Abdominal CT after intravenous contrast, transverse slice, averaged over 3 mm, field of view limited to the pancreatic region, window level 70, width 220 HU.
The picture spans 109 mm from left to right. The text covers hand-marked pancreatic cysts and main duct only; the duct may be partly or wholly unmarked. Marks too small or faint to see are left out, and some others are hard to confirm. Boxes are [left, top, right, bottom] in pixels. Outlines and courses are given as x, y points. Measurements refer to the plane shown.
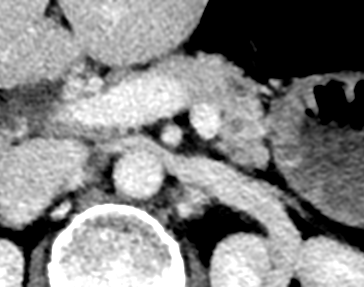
Description: A cyst is seen in the pancreas; it measures about 4 mm here. The main pancreatic duct is cut across, about 2 mm in caliber. Position of the cyst: (237, 125). Position of the main duct: (234, 84).
Impression: Pancreatic cyst. Main pancreatic duct up to about 2 mm in this view.